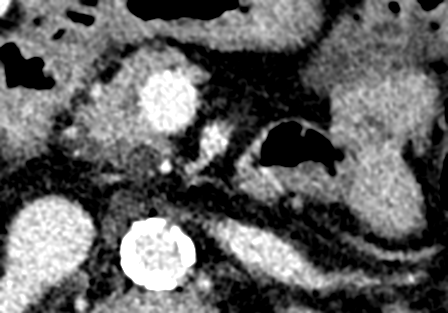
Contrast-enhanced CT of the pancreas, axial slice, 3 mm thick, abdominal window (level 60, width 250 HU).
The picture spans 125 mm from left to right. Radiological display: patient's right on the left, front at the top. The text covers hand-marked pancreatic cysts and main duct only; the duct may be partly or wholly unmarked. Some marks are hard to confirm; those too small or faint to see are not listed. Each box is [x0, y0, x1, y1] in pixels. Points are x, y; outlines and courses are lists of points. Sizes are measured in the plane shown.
- Main duct: The main duct crosses this plane, about 3 mm wide.
- Position: Main duct: (132, 98).
- Impression: Main duct up to about 3 mm wide where seen.